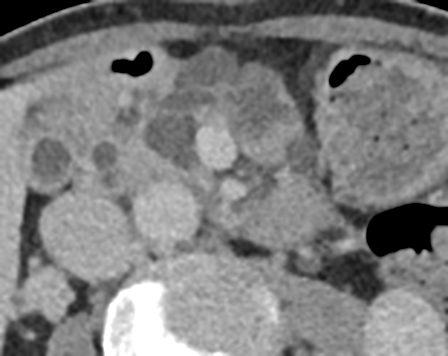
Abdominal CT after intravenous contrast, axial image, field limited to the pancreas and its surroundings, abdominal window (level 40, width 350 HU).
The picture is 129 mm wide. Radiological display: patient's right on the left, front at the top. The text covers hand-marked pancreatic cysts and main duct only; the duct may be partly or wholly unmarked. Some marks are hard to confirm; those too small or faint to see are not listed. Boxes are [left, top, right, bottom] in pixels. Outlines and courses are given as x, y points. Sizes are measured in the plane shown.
{"cysts": "This slice shows five cystic areas. From left to right on the picture: The first measures about 11 x 6 mm. The second measures about 7 by 6 mm. The third measures about 36 by 17 mm. The fourth measures about 17 x 13 mm. The fifth measures about 11 by 9 mm. The first, second, third and fourth belong to a single lesion that the plane cuts more than once.", "measurements": "The fifth measures about 15 HU, against about 55 HU in the tissue around it.", "position": "Position of the first area: [95, 145, 116, 183]. Second area at [118, 107, 138, 128]. The edge of the third area runs through 209,51 233,56 238,72 232,79 186,88 193,93 209,93 214,99 183,111 196,123 193,140 197,160 192,167 181,168 145,139 151,122 179,113 171,105 159,105 150,92 161,98 174,93 178,89 177,72. Fourth area at [227, 83, 280, 135]. Fifth area: [285, 137, 314, 172].", "impression": "Two cystic lesions of the pancreas on this image."}